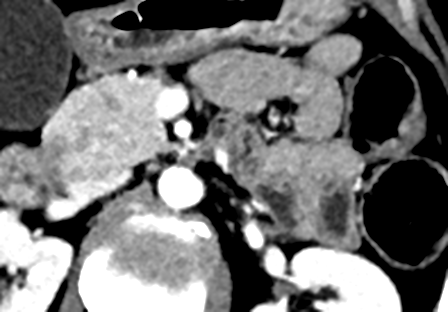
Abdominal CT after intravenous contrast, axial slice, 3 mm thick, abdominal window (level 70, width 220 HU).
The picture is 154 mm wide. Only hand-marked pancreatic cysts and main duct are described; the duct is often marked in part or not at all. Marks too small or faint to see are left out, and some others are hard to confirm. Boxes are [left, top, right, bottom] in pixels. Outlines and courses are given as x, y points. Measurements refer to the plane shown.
On this image: There is a pancreatic cystic lesion, measuring about 4 mm on this slice. Position of the cyst: (109, 102).
Summary: Pancreatic cystic lesion.